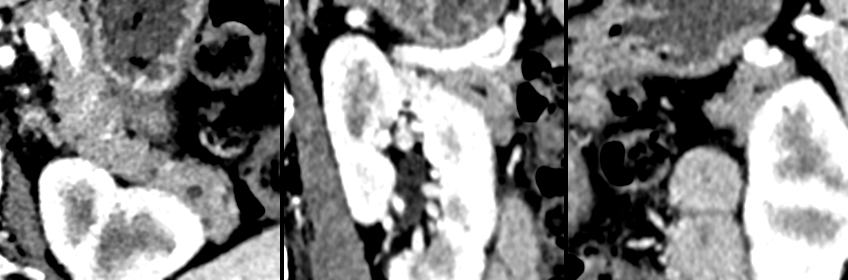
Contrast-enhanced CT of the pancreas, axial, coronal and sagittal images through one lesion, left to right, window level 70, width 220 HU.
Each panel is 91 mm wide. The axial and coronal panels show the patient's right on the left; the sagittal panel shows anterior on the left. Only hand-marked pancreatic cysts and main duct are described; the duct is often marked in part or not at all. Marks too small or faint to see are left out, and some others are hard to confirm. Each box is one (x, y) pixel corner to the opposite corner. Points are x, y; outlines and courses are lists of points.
The three planes cross in a pancreatic cystic lesion. Here it spans about 5 mm from side to side, 4 mm from front to back and 5 mm from top to bottom. Cyst on the axial panel: (194, 191). Cyst on the coronal panel at (472, 83) to (486, 96). Cyst on the sagittal panel at (760, 86).